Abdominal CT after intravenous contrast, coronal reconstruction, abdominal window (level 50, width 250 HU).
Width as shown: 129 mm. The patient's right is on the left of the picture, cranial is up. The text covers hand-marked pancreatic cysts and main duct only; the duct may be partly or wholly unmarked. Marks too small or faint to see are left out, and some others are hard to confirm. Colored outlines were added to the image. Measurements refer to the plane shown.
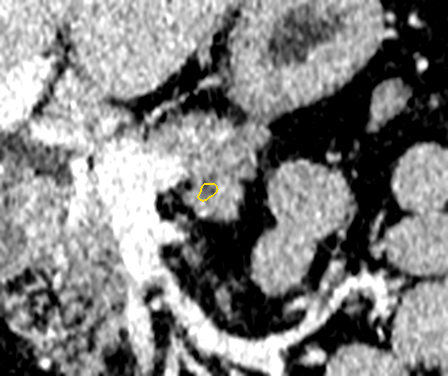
On this image: The yellow outline marks the main pancreatic duct. No pancreatic cyst is seen on this plane. The main duct crosses this plane, about 2 mm wide.
Impression: Main duct up to about 2 mm wide where seen.